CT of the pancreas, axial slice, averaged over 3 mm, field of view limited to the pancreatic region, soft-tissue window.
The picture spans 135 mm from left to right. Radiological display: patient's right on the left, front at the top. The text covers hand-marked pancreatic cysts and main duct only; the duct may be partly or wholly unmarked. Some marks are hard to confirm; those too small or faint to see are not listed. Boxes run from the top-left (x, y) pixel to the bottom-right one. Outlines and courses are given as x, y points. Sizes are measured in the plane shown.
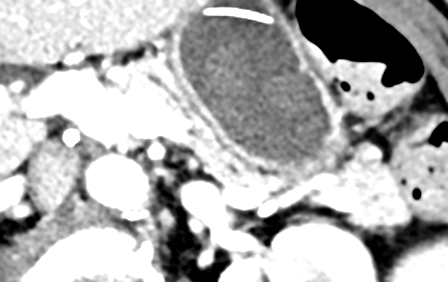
This slice does not pass through a cyst. The main pancreatic duct meets this plane in three places, about 3 mm in diameter. Course of the first duct segment: 153,78 175,98. Position of the second duct segment: (185, 111). Third duct segment: (231, 168).